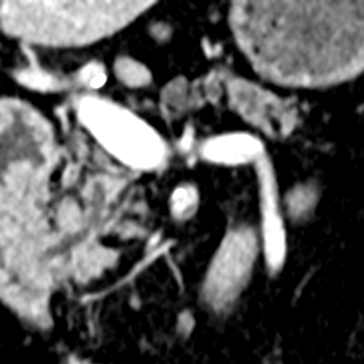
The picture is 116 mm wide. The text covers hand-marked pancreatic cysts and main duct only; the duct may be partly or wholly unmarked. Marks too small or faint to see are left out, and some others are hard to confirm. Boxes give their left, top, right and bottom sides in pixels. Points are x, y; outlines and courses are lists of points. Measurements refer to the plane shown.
Abdominal CT, portal venous phase, coronal reformat, averaged over 2 mm, window level 50, width 300 HU.
Description: The main pancreatic duct is cut across, about 2 mm wide. Main duct: (251, 98).
Summary: Main pancreatic duct up to about 2 mm in this view.